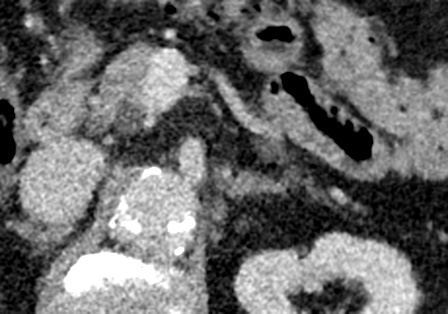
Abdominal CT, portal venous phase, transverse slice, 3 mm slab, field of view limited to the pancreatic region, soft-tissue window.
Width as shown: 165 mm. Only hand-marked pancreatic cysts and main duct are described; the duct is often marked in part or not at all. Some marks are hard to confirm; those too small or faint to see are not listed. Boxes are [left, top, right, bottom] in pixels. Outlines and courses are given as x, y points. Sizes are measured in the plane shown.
{"cysts": "Pancreatic cystic lesion, about 14 by 12 mm in this plane.", "measurements": "Its attenuation is about 10 HU.", "position": "Cyst at [115, 100, 145, 133].", "impression": "Pancreatic cystic lesion, up to 14 mm."}